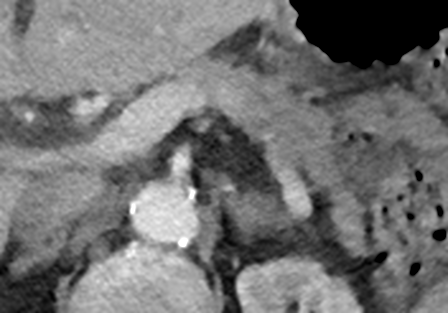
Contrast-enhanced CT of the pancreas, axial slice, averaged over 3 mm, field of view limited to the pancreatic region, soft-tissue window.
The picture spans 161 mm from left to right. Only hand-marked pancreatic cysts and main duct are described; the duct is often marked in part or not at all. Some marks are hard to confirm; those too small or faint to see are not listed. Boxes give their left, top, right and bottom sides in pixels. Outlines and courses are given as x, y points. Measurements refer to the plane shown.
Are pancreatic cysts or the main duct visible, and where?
No pancreatic cyst is seen on this slice. The main pancreatic duct is cut across, about 2 mm in caliber. Main duct: (262, 97).